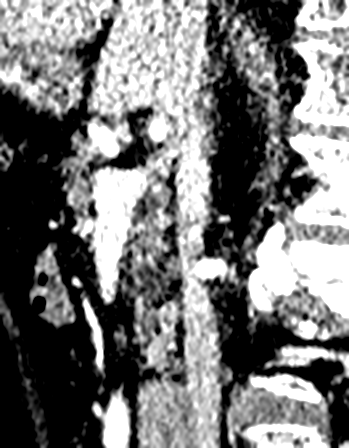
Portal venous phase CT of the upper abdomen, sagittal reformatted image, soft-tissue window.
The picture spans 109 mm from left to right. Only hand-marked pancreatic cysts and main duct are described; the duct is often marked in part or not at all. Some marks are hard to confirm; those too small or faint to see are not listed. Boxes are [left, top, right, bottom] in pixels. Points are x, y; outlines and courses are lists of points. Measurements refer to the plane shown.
Description: Two pancreatic cysts are seen on this plane. They are listed from left to right, the upper first where one lies above another. The first is about 12 x 7 mm. The second measures about 8 x 7 mm. The attenuation of the first is about 20 HU; the surrounding tissue measures about 135 HU. The attenuation of the second is about 20 HU; the surrounding tissue measures about 40 HU. First cyst at [132, 191, 160, 226]. Position of the second cyst: [141, 268, 162, 288].
Impression: Two cystic lesions of the pancreas on this image.